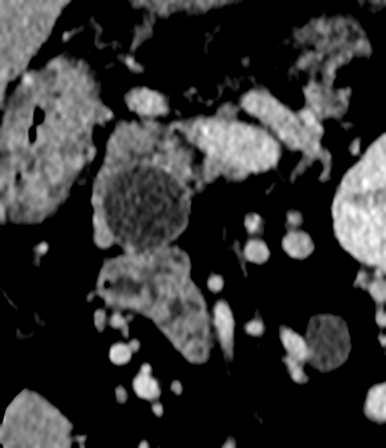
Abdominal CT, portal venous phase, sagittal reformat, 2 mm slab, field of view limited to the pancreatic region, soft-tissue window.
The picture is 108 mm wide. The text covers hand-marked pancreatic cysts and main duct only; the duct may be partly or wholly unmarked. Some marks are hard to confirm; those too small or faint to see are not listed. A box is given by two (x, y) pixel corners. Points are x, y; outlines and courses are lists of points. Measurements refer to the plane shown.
Findings: There is a pancreatic cystic lesion, measuring about 2.7 x 2.4 cm on this plane. It measures about 5 HU. The edge of the cyst runs through (135, 155) (147, 155) (145, 163) (148, 166) (161, 168) (169, 173) (183, 188) (183, 202) (190, 209) (187, 221) (175, 233) (149, 250) (138, 250) (130, 241) (120, 239) (114, 235) (107, 225) (103, 206) (103, 187) (110, 180) (114, 170) (119, 165) (125, 167) (131, 166) (137, 159).
Conclusion: Cystic lesion in the pancreas.